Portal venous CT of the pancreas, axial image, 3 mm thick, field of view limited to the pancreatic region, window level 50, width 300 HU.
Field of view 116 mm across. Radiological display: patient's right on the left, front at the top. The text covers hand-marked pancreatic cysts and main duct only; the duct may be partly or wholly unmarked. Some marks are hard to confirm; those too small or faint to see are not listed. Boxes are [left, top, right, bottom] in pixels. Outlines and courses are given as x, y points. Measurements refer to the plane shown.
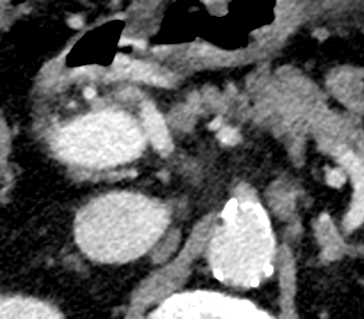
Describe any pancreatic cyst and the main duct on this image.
This slice shows a cystic lesion in the pancreas, about 5 mm. Position of the cyst: (66, 113).